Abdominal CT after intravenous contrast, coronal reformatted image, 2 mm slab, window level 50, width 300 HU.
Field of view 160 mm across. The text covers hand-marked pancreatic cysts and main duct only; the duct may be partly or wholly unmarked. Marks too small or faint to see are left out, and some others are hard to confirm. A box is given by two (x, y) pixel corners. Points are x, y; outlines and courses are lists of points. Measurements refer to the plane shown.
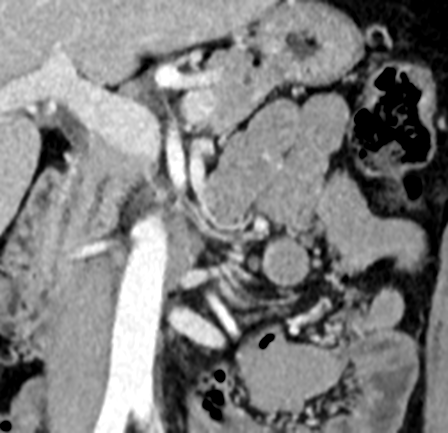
This plane does not pass through a cyst. The main duct is cut in two separate segments on this plane, about 3 mm wide. Course of the first duct segment: (92, 212) (98, 198) (106, 178). Second duct segment: (247, 79).